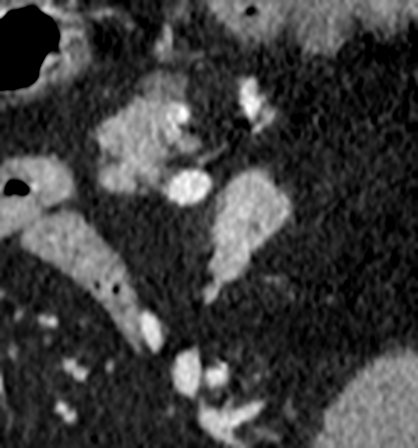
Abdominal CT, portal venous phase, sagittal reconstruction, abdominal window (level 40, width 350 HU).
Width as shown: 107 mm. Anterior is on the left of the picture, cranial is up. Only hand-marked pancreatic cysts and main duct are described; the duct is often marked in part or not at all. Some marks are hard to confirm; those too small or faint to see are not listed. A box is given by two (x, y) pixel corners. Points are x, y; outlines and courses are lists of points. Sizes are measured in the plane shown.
{"cysts": "A cystic lesion is seen in the pancreas; it measures about 13 x 7 mm here.", "position": "Outline of the cyst: (179, 71) (185, 75) (187, 81) (186, 89) (183, 94) (173, 97) (164, 103) (150, 96) (139, 83) (142, 78) (148, 75) (154, 75) (164, 80).", "impression": "Pancreatic cystic lesion."}